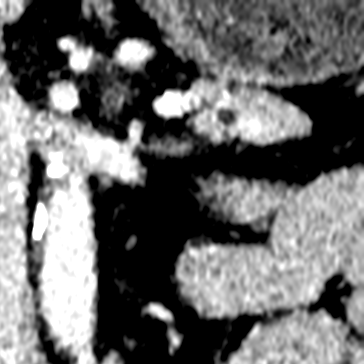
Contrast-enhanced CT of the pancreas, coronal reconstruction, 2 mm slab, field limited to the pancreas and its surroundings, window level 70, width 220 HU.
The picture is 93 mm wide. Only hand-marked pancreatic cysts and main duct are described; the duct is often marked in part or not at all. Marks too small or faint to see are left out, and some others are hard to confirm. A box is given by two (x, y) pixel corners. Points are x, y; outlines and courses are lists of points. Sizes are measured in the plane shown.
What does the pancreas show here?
A cyst is seen in the pancreas; it measures about 6 x 5 mm here. Cyst at (217, 107)-(238, 127).